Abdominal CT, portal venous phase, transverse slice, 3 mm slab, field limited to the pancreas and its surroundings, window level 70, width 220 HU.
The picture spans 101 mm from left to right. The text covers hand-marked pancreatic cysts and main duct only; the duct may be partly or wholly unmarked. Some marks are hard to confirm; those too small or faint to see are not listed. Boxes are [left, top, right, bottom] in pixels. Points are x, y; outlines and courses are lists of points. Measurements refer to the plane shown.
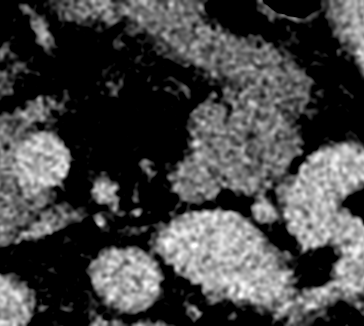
FINDINGS: A cystic lesion is seen in the pancreas; it measures about 4 mm here. Cyst at (113, 77).
Impression: Cystic lesion in the pancreas.